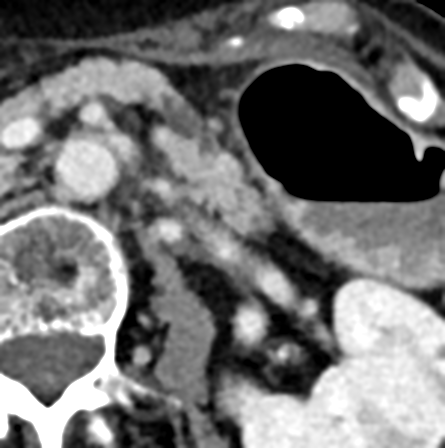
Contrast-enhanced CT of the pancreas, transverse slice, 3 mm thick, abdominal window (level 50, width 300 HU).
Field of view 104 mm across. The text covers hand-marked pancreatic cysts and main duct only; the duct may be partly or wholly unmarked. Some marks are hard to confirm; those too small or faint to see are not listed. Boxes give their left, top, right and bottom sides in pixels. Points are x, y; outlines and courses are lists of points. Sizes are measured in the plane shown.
{"cysts": "Pancreatic cyst, about 11 by 5 mm in this plane.", "position": "The edge of the cyst runs through (167, 96) (173, 100) (176, 106) (183, 109) (194, 123) (191, 136) (179, 136) (162, 119) (159, 108) (162, 99).", "impression": "Cyst in the pancreas."}